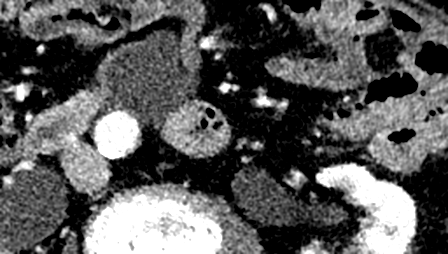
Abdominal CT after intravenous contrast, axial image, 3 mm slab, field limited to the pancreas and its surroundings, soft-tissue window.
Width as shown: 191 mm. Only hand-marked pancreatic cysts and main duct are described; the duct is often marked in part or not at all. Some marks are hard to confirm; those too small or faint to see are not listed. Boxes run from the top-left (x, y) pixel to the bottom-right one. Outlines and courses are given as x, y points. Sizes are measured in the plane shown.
Findings: Pancreatic cyst, about 4.2 x 4.1 cm in this plane. Its attenuation is about 5 HU. Position of the cyst: (104, 29) to (196, 125).
Impression: Pancreatic cyst.